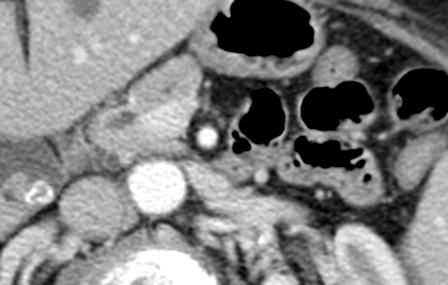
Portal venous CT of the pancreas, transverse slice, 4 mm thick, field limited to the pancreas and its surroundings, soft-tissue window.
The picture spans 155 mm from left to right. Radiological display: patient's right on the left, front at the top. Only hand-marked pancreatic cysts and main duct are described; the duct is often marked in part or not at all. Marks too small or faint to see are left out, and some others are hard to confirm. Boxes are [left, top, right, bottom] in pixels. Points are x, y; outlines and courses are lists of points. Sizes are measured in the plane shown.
A cyst is seen in the pancreas; it measures about 6 by 4 mm here. Position of the cyst: [118, 112, 133, 123].